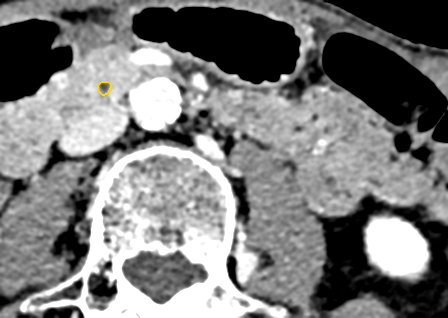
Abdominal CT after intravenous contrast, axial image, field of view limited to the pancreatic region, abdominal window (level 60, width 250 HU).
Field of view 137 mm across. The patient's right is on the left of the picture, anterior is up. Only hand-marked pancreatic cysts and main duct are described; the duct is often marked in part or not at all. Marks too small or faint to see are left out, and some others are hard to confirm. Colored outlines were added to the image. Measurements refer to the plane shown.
FINDINGS: The yellow outline marks the main pancreatic duct. No pancreatic cyst is seen on this slice. The main pancreatic duct is cut across, about 3 mm wide.
Summary: Main pancreatic duct up to about 3 mm in this view.